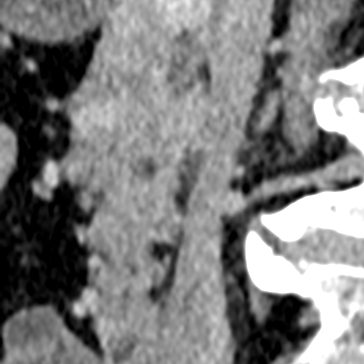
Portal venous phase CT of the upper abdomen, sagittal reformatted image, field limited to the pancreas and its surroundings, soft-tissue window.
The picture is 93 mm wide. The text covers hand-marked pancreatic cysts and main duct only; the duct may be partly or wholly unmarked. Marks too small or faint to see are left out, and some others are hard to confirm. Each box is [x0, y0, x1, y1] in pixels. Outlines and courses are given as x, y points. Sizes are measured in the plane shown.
Description: A cystic lesion is seen in the pancreas; it measures about 4 mm here. Cyst at (114, 143).
Impression: Pancreatic cystic lesion.